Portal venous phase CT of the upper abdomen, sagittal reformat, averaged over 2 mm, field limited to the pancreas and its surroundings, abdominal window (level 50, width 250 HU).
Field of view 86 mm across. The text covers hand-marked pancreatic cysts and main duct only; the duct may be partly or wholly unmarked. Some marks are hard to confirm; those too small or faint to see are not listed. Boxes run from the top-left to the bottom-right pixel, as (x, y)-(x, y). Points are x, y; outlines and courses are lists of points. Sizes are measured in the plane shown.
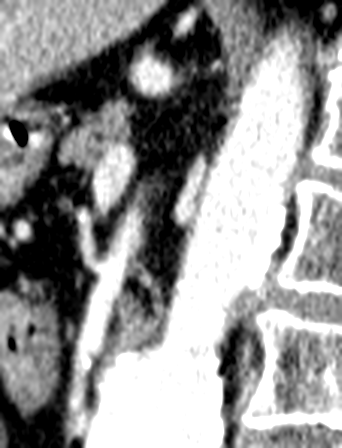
This plane does not pass through a cyst. The main pancreatic duct is cut across, about 3 mm in diameter. Main duct: (98, 138).